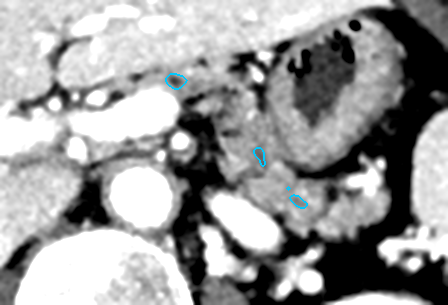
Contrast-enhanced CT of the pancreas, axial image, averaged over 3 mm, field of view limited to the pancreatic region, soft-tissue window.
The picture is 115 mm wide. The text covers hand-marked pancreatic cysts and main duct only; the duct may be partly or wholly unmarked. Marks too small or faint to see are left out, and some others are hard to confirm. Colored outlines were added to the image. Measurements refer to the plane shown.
FINDINGS: The structure outlined in blue is the main pancreatic duct. The main pancreatic duct meets this plane in three places, about 3 mm wide.
Summary: Main duct up to about 3 mm wide where seen.